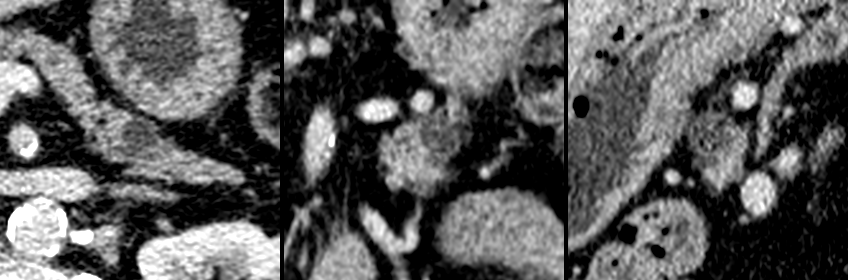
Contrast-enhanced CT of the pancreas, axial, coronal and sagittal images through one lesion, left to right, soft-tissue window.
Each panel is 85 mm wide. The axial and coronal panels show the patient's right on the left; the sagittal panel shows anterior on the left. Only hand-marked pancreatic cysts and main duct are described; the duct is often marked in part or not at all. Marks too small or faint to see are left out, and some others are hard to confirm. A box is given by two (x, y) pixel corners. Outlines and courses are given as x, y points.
On this image: All three panels show a cystic lesion in the pancreas. On these planes it measures about 13 mm transverse, 13 mm anteroposterior and 17 mm craniocaudal. One further cystic lesion is also in view. The central lesion measures about 15 HU. Cyst on the axial panel at (119, 118)-(157, 157). Cyst on the coronal panel: (415, 109)-(457, 165). Cyst on the sagittal panel at (689, 109)-(731, 165).
Impression: 17 mm cystic lesion in the pancreas.